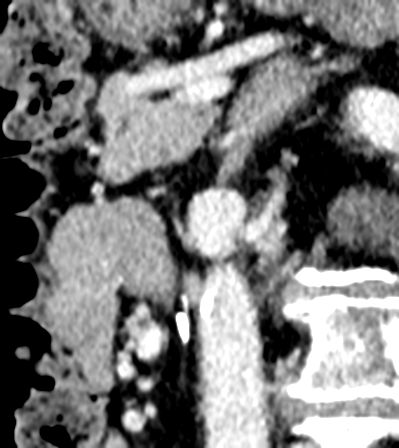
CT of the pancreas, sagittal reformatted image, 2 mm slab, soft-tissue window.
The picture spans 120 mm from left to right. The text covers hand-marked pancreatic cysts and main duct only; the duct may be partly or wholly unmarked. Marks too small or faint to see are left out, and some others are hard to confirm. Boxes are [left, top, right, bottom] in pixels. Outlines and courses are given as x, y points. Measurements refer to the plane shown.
No pancreatic cyst is seen on this plane. The main pancreatic duct is cut across, about 2 mm in caliber. Main duct: (124, 120).